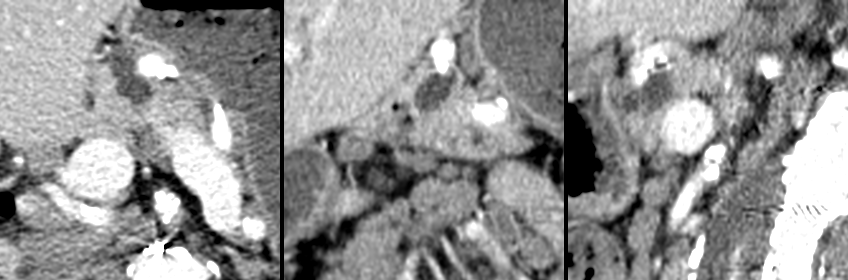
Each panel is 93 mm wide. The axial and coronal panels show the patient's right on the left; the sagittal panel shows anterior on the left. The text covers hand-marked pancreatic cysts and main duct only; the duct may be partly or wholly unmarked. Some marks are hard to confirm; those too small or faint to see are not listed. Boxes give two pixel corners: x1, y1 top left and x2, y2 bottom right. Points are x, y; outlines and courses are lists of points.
Portal venous CT of the pancreas, axial, coronal and sagittal images through one lesion, left to right, abdominal window (level 50, width 250 HU).
{"lesion": "All three panels show a cystic lesion in the pancreas. Dimensions on these planes: 14 (transverse) x 19 (AP) x 15 (craniocaudal) mm.", "measurements": "Its attenuation is about 15 HU.", "main duct": "The main pancreatic duct is visible on the coronal panel, about 3 mm in diameter.", "position": "Position of the cyst on the axial panel: x1=111 y1=48 x2=153 y2=104. Cyst on the coronal panel at x1=415 y1=74 x2=454 y2=114. Cyst on the sagittal panel: x1=619 y1=74 x2=671 y2=118.", "impression": "Pancreatic cystic lesion, up to 19 mm."}